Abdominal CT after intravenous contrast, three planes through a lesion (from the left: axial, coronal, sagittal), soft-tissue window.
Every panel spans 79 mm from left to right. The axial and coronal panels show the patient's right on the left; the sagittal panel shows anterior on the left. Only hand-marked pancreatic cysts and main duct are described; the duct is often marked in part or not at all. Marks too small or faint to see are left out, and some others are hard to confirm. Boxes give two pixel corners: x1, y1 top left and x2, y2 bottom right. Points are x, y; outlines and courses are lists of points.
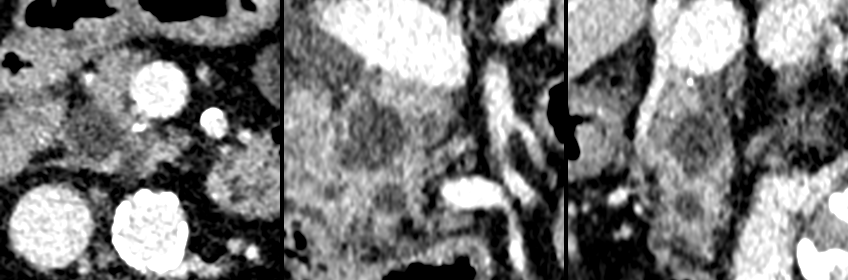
Findings: Pancreatic cystic lesion, seen in three planes. Here it spans about 24 mm from side to side, 23 mm from front to back and 18 mm from top to bottom. Part of it lies outside these three planes; its longest dimension is about 37 mm. Its attenuation is about 15 HU. The edge of the cyst on the axial panel runs through 87,104 109,112 123,128 134,148 144,144 142,135 148,132 151,144 147,149 148,154 146,158 138,168 138,178 133,184 128,185 119,180 121,155 117,151 114,151 105,160 97,162 91,161 75,151 67,137 66,130 73,114. Cyst on the coronal panel at x1=338 y1=110 x2=414 y2=174. Cyst on the sagittal panel: x1=667 y1=118 x2=723 y2=178.
Conclusion: Pancreatic cystic lesion, up to 37 mm.